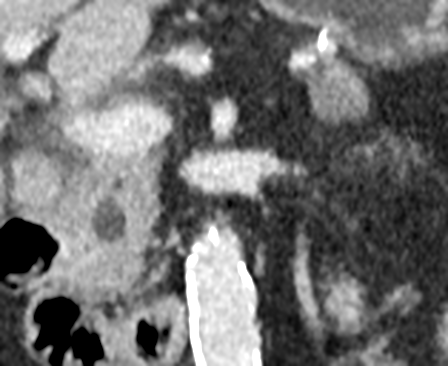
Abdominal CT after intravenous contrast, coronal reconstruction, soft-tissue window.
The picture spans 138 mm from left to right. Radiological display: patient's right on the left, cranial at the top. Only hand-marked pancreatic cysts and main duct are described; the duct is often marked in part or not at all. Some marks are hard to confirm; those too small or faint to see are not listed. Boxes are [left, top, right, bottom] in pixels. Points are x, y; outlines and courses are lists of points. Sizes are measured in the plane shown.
FINDINGS: A cystic lesion is seen in the pancreas; it measures about 1.3 x 1.1 cm here. Its attenuation is about 10 HU; the surrounding tissue measures about 105 HU. The distance from it to the main pancreatic duct is about 4 mm. The main duct crosses this plane, about 3 mm in diameter. Cyst at [92, 200, 125, 240]. Main duct: (117, 186).
Impression: Cystic lesion in the pancreas. Main pancreatic duct up to about 3 mm in this view.